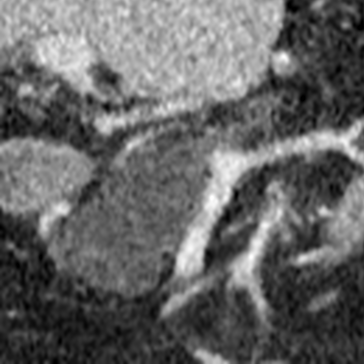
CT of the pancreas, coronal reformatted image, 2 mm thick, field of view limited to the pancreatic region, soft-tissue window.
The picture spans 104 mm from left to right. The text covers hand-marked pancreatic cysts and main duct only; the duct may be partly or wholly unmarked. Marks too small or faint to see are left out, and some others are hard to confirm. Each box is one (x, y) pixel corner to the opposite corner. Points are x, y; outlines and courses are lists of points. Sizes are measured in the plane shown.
{"cysts": "A cystic lesion is seen in the pancreas; it measures about 46 by 30 mm here.", "measurements": "Its attenuation is about 0 HU.", "position": "Outline of the cyst: 158,151 189,154 195,165 207,174 199,189 195,218 177,243 166,244 161,249 161,271 153,285 137,294 124,295 105,289 81,274 63,244 68,232 66,222 71,214 91,201 116,193 101,183 113,165 133,153.", "impression": "Cystic lesion in the pancreas."}